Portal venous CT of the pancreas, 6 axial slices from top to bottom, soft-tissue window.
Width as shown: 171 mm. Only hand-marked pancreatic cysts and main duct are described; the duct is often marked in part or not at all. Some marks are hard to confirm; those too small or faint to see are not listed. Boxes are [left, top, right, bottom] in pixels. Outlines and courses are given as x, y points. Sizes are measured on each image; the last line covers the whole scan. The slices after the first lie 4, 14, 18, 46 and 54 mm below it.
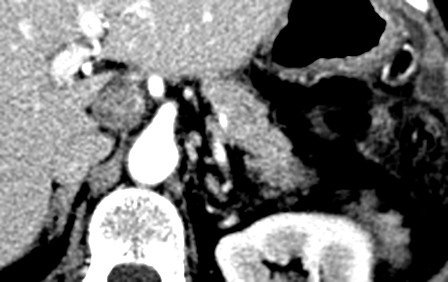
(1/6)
This slice does not pass through a cyst. The main pancreatic duct is cut across, about 2 mm in caliber. Main duct at (247, 108).
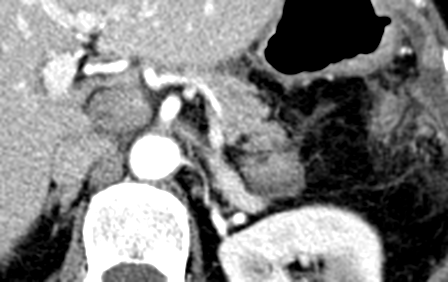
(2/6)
No pancreatic cyst is seen on this slice. The main duct crosses this plane, about 2 mm in diameter. Main duct at (232, 94).
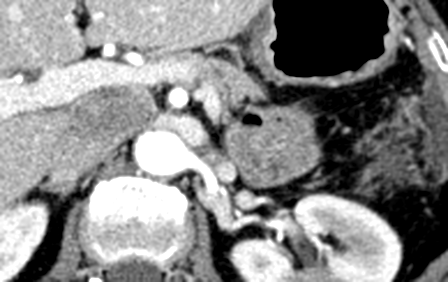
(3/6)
No pancreatic cyst is seen on this slice. The main duct crosses this plane, about 2 mm wide. Main duct at (218, 72).
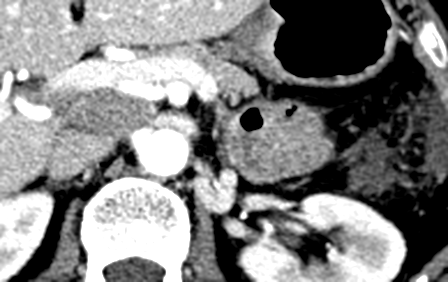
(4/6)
No pancreatic cyst is seen on this slice. The main pancreatic duct is cut across, about 2 mm in caliber. Main duct at (203, 60).
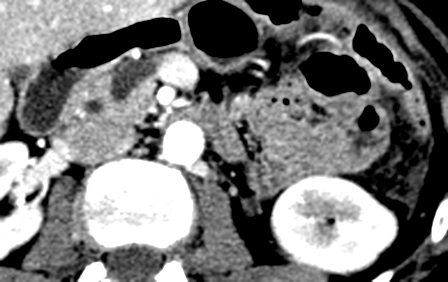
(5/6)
A cystic lesion is seen in the pancreas; it measures about 2.1 x 1.0 cm here. The main pancreatic duct is cut across, about 3 mm wide. Outline of the cyst: 142,58 150,59 155,63 156,68 154,72 145,80 140,82 125,98 115,100 110,91 111,81 117,68 128,60 136,60. Position of the main duct: (91, 106).
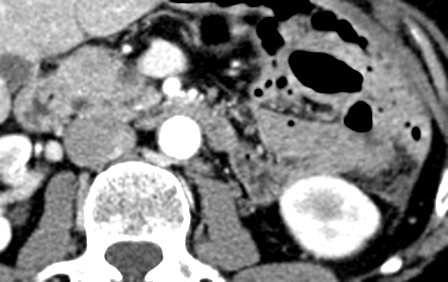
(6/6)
There is a pancreatic cystic lesion, measuring about 8 x 6 mm on this slice. Position of the cyst: [117, 67, 135, 82].
Impression: One cystic lesion in the pancreas, 28 mm. The main duct measures up to about 3 mm.